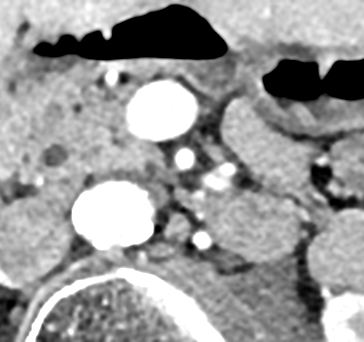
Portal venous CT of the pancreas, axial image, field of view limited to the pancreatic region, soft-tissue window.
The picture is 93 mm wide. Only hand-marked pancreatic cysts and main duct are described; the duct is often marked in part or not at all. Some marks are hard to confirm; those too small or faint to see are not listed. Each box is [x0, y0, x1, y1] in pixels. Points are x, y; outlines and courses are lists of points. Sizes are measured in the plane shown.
FINDINGS: There is a pancreatic cystic lesion, measuring about 6 x 2 mm on this slice. Cyst: [109, 126, 121, 145].
Impression: Pancreatic cystic lesion.